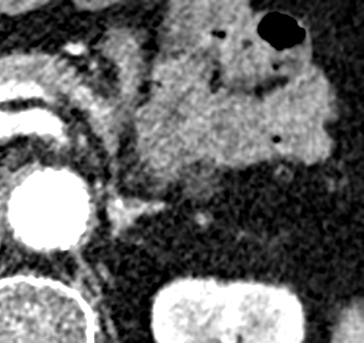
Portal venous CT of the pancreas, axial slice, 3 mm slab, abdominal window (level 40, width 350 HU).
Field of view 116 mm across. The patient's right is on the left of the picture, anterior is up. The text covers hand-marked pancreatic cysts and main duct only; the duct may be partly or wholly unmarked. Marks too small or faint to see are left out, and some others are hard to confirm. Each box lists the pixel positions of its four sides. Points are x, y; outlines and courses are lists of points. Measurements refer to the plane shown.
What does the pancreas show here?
A cystic lesion is seen in the pancreas; it measures about 12 by 9 mm here. It measures about -15 HU. Cyst at left=183, top=174, right=220, bottom=200.